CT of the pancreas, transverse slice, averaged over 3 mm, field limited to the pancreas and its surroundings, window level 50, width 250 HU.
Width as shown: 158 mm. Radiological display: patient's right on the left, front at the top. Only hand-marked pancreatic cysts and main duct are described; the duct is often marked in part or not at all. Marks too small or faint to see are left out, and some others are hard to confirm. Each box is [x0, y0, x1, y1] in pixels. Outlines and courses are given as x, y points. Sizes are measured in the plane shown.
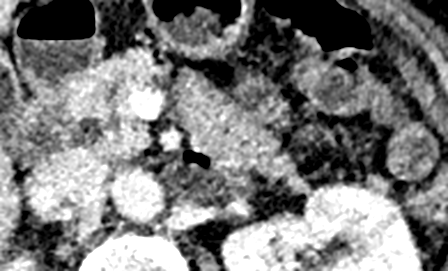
Findings: No pancreatic cyst is seen on this slice. The main pancreatic duct is cut across, about 3 mm in caliber. Main duct at (113, 90).
Impression: Main duct up to about 3 mm wide where seen.